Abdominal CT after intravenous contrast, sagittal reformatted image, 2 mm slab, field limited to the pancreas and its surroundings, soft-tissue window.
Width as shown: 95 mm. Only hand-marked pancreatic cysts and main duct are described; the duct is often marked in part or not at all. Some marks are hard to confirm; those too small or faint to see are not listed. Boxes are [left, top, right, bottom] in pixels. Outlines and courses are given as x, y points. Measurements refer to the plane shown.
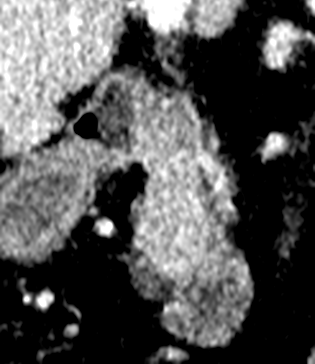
There is a pancreatic cystic lesion, measuring about 12 x 11 mm on this plane. It measures about 30 HU. Position of the cyst: [134, 266, 173, 301].